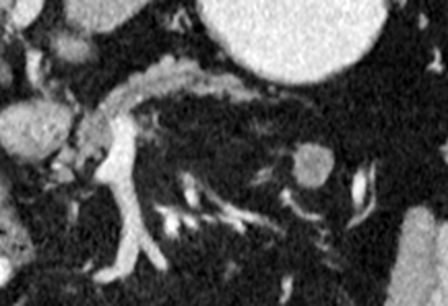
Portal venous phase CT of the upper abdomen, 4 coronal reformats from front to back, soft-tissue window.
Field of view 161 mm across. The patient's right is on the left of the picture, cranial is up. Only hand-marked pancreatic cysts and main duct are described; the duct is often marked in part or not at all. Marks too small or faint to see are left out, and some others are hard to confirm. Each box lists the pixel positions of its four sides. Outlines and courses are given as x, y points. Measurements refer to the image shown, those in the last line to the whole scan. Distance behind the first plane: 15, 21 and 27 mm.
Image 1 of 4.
This plane does not pass through a cyst. The main pancreatic duct meets this plane in two places, about 3 mm wide. First duct segment: (102, 122). Second duct segment: (136, 88).
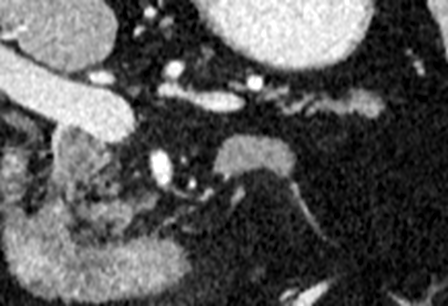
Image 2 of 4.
Pancreatic cyst, about 9 by 4 mm in this plane. The main duct crosses this plane, about 2 mm in diameter. The edge of the cyst runs through (79, 156) (85, 157) (83, 162) (73, 175) (68, 175) (66, 172) (67, 166) (69, 163) (75, 161). Main duct: (91, 165).
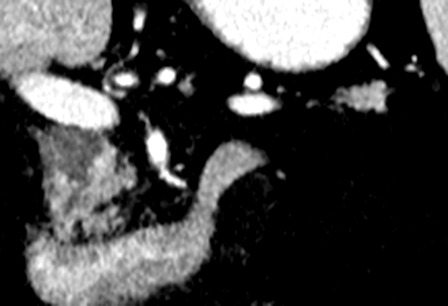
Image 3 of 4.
A cyst is seen in the pancreas; it measures about 23 by 18 mm here. Cyst: left=52, top=129, right=102, bottom=184.
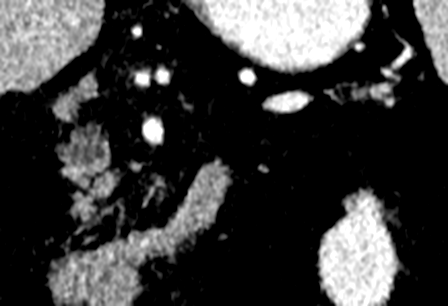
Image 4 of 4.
A cyst is seen in the pancreas; it measures about 13 by 11 mm here. Cyst at left=72, top=129, right=103, bottom=164.
Conclusion: Pancreatic cyst, up to 24 mm. Main pancreatic duct up to about 3 mm.